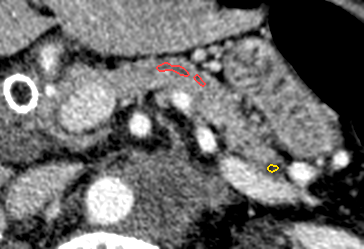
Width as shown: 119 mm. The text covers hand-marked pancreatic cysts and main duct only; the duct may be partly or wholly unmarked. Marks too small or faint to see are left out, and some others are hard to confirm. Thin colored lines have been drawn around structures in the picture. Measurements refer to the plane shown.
Portal venous CT of the pancreas, transverse slice, 3 mm thick, field limited to the pancreas and its surroundings, window level 70, width 220 HU.
{"outlines": "The structure outlined in yellow is a cystic lesion of the pancreas. The red outline marks the main pancreatic duct.", "main duct": "The main pancreatic duct meets this plane in two places, about 2 mm wide.", "impression": "Main duct up to about 2 mm wide where seen."}